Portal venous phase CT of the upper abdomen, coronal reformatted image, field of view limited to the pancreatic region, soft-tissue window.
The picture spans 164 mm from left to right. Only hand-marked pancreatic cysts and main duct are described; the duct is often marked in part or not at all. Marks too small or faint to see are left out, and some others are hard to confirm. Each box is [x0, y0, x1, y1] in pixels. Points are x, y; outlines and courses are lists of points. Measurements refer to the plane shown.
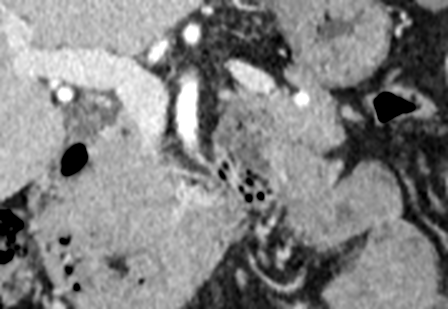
- Cysts: No pancreatic cyst is seen on this plane.
- Main duct: The main pancreatic duct is cut across, about 4 mm in caliber.
- Position: Position of the main duct: (125, 132).
- Impression: Main duct up to about 4 mm wide where seen.